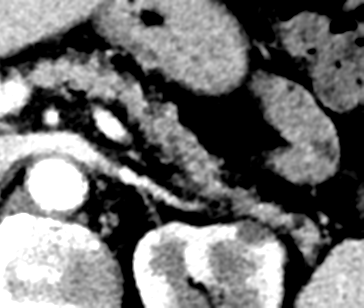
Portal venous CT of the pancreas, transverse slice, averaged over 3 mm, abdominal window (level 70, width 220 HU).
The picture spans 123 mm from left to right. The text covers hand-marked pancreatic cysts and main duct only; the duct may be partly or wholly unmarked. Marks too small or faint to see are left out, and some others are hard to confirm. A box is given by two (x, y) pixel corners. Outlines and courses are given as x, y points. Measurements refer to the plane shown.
On this image: There are two pancreatic cysts in view. From left to right on the picture: The first measures about 4 mm. The second measures about 6 by 4 mm. First cyst at (126, 77). Position of the second cyst: (293, 214)-(303, 229).
Summary: Two cystic lesions of the pancreas on this image.